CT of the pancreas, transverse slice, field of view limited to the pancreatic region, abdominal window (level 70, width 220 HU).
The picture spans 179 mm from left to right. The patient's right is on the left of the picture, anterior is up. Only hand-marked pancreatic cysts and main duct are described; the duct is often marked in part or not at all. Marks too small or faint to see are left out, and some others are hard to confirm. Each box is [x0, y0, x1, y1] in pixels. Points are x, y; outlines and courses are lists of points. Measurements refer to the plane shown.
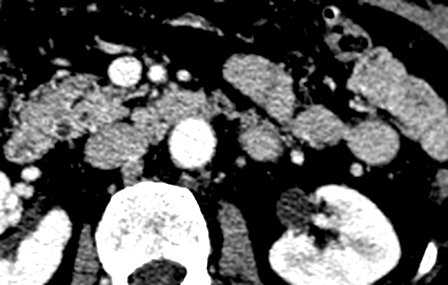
{"cysts": "No pancreatic cyst is seen on this slice.", "main duct": "The main duct crosses this plane, about 3 mm in diameter.", "position": "Position of the main duct: (84, 115).", "impression": "Main duct up to about 3 mm wide where seen."}